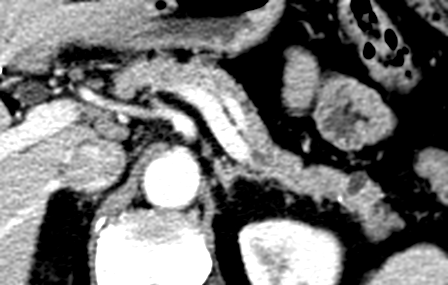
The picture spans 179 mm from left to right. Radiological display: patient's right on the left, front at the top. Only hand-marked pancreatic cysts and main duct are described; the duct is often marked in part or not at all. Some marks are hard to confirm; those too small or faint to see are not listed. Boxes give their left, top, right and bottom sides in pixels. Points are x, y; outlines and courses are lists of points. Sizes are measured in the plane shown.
Contrast-enhanced CT of the pancreas, transverse slice, 3 mm thick, field limited to the pancreas and its surroundings, soft-tissue window.
Pancreatic cystic lesion, about 11 x 6 mm in this plane. Its attenuation is about 5 HU. The main pancreatic duct is cut across, about 2 mm in diameter. Cyst: left=348, top=171, right=367, bottom=193. Main duct at (201, 75).